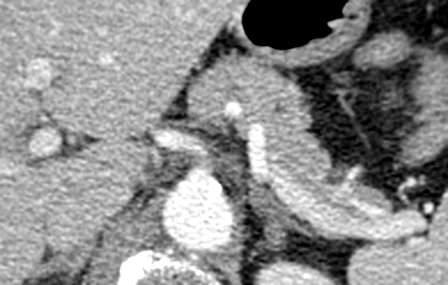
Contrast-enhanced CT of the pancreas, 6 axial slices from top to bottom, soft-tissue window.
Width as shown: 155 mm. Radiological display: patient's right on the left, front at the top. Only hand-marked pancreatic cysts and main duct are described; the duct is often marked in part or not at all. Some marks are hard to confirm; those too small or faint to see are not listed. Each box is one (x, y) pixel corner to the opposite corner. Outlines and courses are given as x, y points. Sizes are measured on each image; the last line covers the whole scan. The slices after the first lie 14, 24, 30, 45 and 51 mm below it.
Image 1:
This slice shows a cyst in the pancreas, about 4 mm. Cyst: (279, 108).
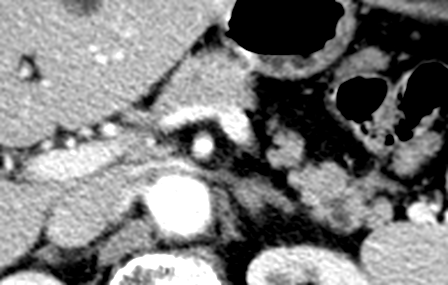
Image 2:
This slice shows a cyst in the pancreas, about 11 by 7 mm. Outline of the cyst: 335,196 339,196 345,201 344,208 348,212 348,220 345,226 333,218 332,210 324,203.
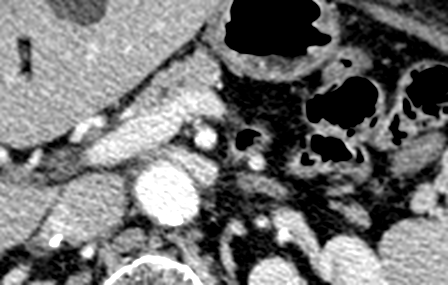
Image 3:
A cyst is seen in the pancreas; it measures about 4 mm here. Cyst: (165, 92).
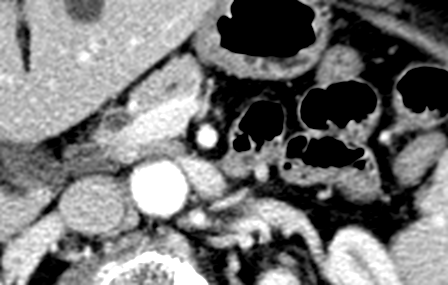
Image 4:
There is a pancreatic cyst, measuring about 9 x 6 mm on this slice. Outline of the cyst: 110,114 128,115 129,120 117,130 108,130 105,126 105,122.
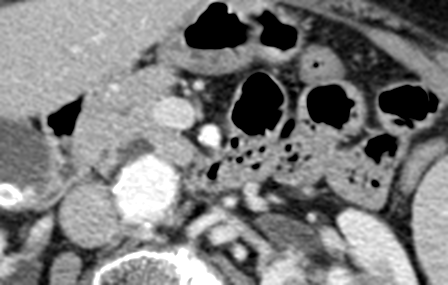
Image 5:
This slice shows a cyst in the pancreas, about 12 by 6 mm. Outline of the cyst: 139,137 145,138 152,145 153,148 150,152 138,156 129,156 120,152 127,142 135,140.
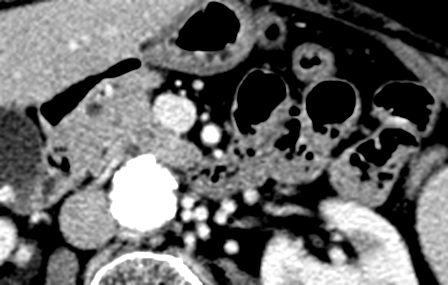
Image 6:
This slice shows two cysts in the pancreas. From left to right on the picture: The first is about 6 x 5 mm. The second is about 5 mm. First cyst at (85, 101) to (101, 115). Second cyst at (125, 145) to (138, 154).
Impression: Six pancreatic cysts; the largest measures up to 14 mm.